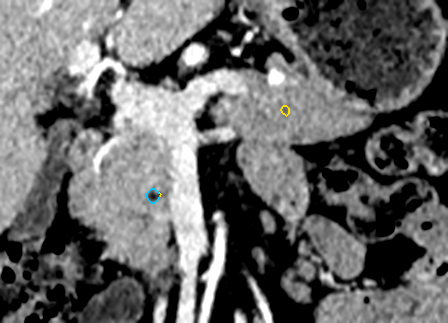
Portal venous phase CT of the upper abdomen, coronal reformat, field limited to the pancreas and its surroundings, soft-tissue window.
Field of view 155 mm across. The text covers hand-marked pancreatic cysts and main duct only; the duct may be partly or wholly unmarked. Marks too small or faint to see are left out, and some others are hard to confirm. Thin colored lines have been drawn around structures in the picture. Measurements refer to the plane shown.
The structure outlined in blue is a cystic lesion of the pancreas. The yellow outline marks the main pancreatic duct. A cystic lesion is seen in the pancreas; it measures about 4 mm here. The main pancreatic duct is cut across, about 2 mm in diameter.